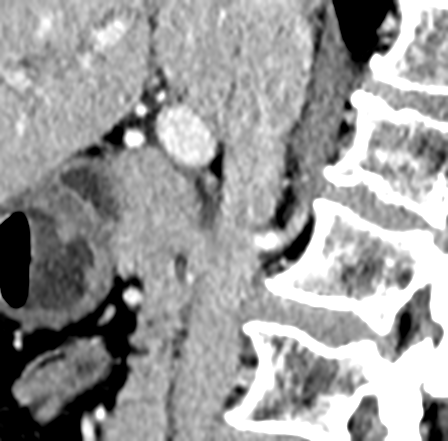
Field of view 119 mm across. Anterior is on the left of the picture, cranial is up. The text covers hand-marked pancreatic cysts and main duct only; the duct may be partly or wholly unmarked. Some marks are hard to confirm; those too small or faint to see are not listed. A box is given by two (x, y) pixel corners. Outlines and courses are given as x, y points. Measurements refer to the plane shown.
Portal venous CT of the pancreas, sagittal reconstruction, 2 mm slab, soft-tissue window.
No pancreatic cyst is seen on this plane. The main duct crosses this plane, about 3 mm wide. Main duct at (180, 261).